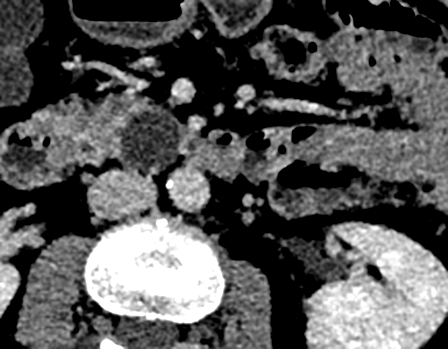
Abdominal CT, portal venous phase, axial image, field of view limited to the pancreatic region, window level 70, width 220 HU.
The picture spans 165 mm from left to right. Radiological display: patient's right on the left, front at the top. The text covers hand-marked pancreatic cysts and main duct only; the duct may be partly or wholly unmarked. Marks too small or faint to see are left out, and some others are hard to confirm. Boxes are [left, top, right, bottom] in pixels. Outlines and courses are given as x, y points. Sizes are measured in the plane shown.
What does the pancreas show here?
A cyst is seen in the pancreas; it measures about 25 by 24 mm here. It measures about 10 HU. Outline of the cyst: 145,111 164,113 171,116 179,129 179,141 174,161 166,167 162,168 155,166 146,173 141,173 125,164 122,157 121,139 115,131 125,126 131,114 138,114.